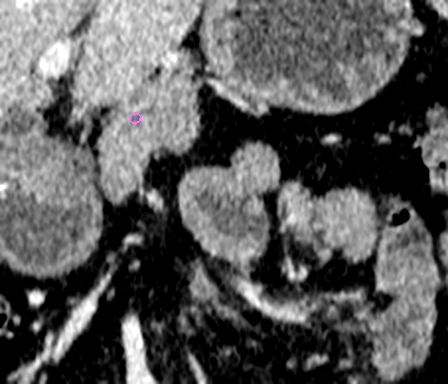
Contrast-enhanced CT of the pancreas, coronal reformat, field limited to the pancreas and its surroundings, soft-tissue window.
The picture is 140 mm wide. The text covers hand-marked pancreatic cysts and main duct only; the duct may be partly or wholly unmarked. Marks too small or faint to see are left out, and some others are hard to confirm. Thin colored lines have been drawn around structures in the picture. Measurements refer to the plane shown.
On this image: The pink outline marks a pancreatic cyst. A cystic lesion is seen in the pancreas; it measures about 3 mm here.
IMPRESSION: 3 mm cystic lesion in the pancreas.